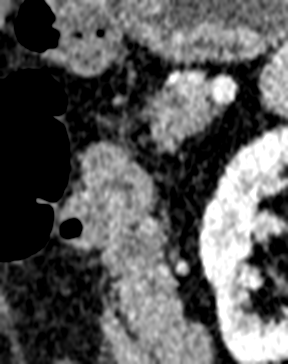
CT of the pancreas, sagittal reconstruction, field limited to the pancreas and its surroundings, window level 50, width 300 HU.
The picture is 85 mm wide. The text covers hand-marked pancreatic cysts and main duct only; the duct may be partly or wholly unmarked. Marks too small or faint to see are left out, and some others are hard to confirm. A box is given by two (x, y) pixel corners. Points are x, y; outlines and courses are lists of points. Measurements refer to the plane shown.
- Cysts: Pancreatic cystic lesion, about 5 mm in this plane.
- Position: Position of the cyst: (169, 95)-(184, 107).
- Impression: Pancreatic cystic lesion, up to 5 mm.